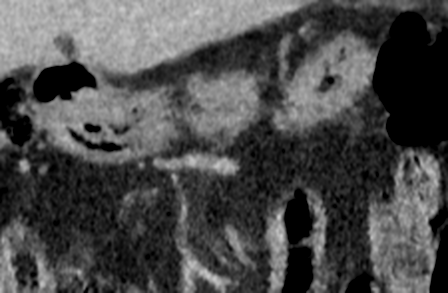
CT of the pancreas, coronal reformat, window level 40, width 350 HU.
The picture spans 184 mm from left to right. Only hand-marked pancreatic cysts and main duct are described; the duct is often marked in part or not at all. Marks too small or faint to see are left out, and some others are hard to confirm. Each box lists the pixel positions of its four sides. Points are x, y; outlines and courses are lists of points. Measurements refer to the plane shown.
Findings: No pancreatic cyst is seen on this plane. A 14 mm stretch of the main pancreatic duct lies in the plane, about 2 mm in caliber. The main duct runs through (218, 108) (243, 101).
Conclusion: Main duct up to about 2 mm wide where seen.